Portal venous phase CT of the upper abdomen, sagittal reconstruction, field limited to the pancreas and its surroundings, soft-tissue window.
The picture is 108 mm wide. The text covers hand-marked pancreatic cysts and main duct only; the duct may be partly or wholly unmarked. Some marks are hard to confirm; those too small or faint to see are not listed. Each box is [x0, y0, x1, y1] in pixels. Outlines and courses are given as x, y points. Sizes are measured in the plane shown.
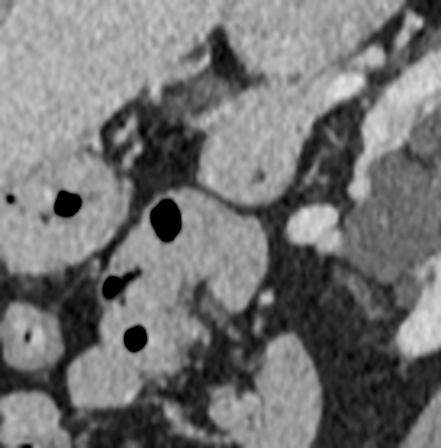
{"cysts": "Pancreatic cyst, about 4 mm in this plane.", "position": "Position of the cyst: (259, 176).", "impression": "Pancreatic cyst, up to 4 mm."}